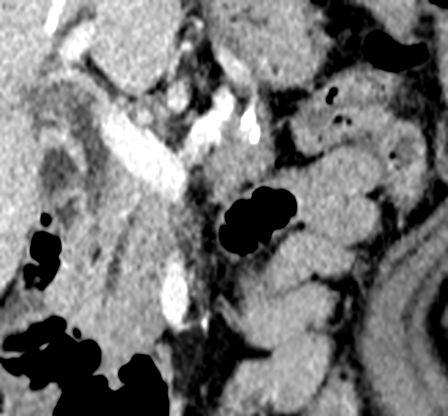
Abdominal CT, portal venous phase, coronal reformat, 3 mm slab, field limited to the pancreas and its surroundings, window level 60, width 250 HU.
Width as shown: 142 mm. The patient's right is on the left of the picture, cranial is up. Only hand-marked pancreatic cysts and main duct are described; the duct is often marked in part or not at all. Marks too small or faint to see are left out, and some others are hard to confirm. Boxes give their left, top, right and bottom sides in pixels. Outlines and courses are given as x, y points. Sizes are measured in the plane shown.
On this image: No pancreatic cyst is seen on this plane. A 25 mm stretch of the main pancreatic duct lies in the plane, about 4 mm wide. Course of the main duct: (109, 290) (114, 265) (122, 239) (133, 218).
Impression: Main duct up to about 4 mm wide where seen.